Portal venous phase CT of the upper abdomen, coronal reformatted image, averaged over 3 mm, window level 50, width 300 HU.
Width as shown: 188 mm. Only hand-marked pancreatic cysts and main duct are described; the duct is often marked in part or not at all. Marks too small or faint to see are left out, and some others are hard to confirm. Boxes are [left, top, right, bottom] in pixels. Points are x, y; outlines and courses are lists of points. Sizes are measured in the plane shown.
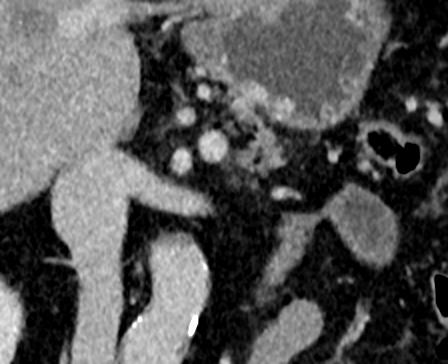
Description: Pancreatic cyst, about 10 by 4 mm in this plane. The edge of the cyst runs through 232,150 237,150 238,155 230,159 229,168 224,168 222,163 224,160 229,158 230,152.
Impression: Cyst in the pancreas.